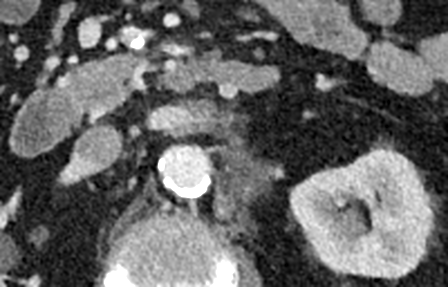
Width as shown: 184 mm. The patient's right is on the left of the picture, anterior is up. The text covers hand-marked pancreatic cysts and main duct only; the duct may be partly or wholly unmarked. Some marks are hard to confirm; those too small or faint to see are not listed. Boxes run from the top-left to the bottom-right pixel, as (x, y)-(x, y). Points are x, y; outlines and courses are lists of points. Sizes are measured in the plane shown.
Portal venous CT of the pancreas, axial image, field of view limited to the pancreatic region, soft-tissue window.
- Cysts: One pancreatic cyst appears as two separate parts on this slice. From left to right on the picture: The first measures about 4 mm. The second measures about 3 mm.
- Position: First part: (95, 95). Position of the second part: (106, 91).
- Impression: Cyst in the pancreas.